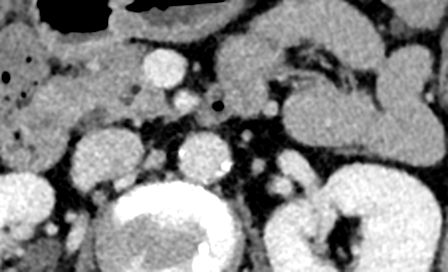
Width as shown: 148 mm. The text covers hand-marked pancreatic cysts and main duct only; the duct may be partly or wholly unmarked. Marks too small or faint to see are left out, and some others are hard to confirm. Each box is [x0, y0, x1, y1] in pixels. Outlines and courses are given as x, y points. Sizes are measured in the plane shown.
Contrast-enhanced CT of the pancreas, transverse slice, 3 mm thick, field limited to the pancreas and its surroundings, abdominal window (level 50, width 300 HU).
On this image: This slice does not pass through a cyst. The main pancreatic duct is cut across, about 4 mm in caliber. Main duct at (127, 101).
Impression: Main duct up to about 4 mm wide where seen.